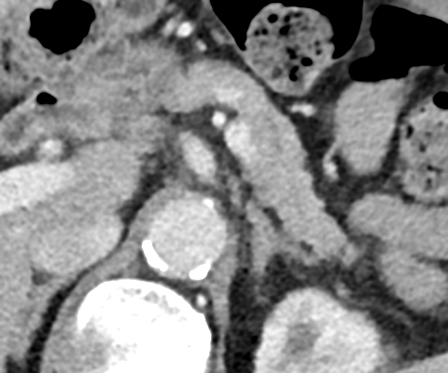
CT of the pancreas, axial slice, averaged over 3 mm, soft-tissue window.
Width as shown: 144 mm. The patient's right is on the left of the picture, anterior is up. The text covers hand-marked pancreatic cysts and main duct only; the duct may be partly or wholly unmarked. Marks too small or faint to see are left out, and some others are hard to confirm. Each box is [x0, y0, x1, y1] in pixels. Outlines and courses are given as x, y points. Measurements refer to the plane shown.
Description: No pancreatic cyst is seen on this slice. The main duct is cut in two separate segments on this slice, about 3 mm in diameter. Position of the first duct segment: (273, 127). Second duct segment at (275, 141).
Conclusion: Main duct up to about 3 mm wide where seen.